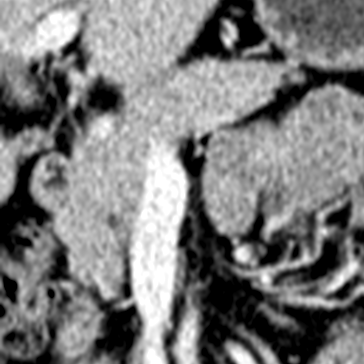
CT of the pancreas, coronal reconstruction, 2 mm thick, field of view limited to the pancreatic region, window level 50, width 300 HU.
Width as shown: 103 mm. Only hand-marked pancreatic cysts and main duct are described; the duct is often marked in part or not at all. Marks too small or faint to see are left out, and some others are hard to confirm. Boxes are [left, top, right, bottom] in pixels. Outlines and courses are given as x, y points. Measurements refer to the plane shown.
Findings: Pancreatic cystic lesion, about 4 mm in this plane. Position of the cyst: (112, 220).
Impression: Pancreatic cystic lesion.